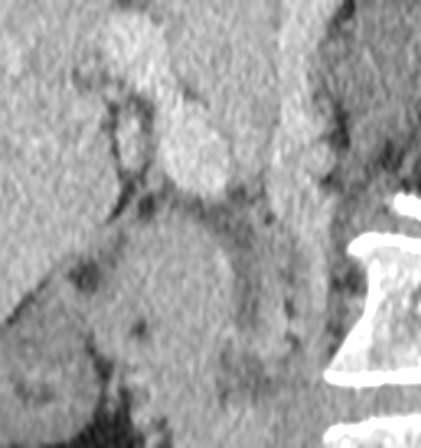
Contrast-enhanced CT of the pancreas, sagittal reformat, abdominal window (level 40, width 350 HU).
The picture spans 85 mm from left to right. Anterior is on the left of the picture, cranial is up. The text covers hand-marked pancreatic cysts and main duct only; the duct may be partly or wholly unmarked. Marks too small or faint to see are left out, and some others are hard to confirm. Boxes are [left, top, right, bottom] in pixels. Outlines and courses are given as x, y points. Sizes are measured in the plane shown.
On this image: There is a pancreatic cyst, measuring about 12 by 9 mm on this plane. It measures about 30 HU, against about 80 HU in the tissue around it. The edge of the cyst runs through 247,355 260,361 267,373 280,385 279,390 272,397 259,400 236,394 223,398 222,385 236,381 245,365.
Conclusion: Pancreatic cyst.